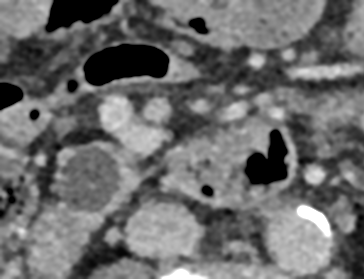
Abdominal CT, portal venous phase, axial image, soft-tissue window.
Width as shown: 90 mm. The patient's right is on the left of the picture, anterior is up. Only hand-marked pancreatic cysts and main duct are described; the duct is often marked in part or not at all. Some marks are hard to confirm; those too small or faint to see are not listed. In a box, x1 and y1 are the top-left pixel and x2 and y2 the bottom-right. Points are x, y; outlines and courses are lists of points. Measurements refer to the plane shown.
Description: There is a pancreatic cystic lesion, measuring about 17 by 15 mm on this slice. It measures about 10 HU. Outline of the cyst: 89,147 101,148 115,160 120,182 111,199 102,208 96,211 81,212 72,208 64,200 61,193 61,182 63,169 67,161 75,154.
Impression: Cystic lesion in the pancreas.